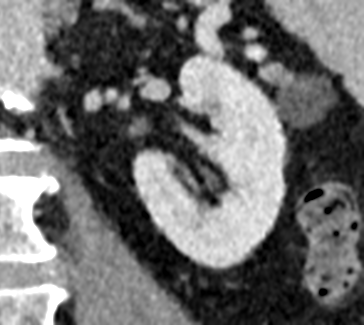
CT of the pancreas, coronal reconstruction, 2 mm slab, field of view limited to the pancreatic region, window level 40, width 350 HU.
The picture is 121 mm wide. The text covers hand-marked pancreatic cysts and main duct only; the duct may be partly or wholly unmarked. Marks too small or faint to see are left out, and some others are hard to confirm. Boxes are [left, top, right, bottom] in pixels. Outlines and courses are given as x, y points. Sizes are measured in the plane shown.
There is a pancreatic cyst, measuring about 21 x 18 mm on this plane. It measures about 5 HU. Outline of the cyst: 310,76 328,79 326,88 334,95 334,97 324,108 323,116 320,120 303,127 297,127 285,120 278,113 282,91 273,82 278,80 289,82 295,78 305,78.